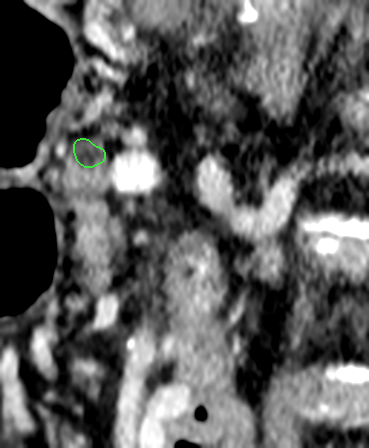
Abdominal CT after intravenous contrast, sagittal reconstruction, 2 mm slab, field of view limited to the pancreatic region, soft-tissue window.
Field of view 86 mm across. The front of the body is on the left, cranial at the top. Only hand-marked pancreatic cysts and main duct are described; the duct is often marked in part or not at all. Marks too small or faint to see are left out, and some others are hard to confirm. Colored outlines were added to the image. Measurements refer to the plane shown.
The green outline marks a pancreatic cyst. A cystic lesion is seen in the pancreas; it measures about 8 x 5 mm here.